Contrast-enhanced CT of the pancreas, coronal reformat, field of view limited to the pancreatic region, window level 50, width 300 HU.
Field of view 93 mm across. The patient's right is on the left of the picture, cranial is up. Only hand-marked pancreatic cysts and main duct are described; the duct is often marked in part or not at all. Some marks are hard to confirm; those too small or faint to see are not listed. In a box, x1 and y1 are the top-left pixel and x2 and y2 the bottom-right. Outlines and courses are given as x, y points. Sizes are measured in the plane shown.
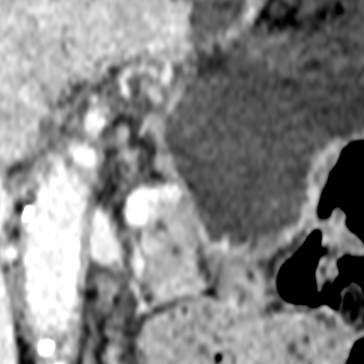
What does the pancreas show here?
A cyst is seen in the pancreas; it measures about 5 mm here. It lies about 4 mm from the main duct. The main duct crosses this plane, about 2 mm in diameter. Cyst: x1=152 y1=217 x2=166 y2=235. Position of the main duct: (175, 250).